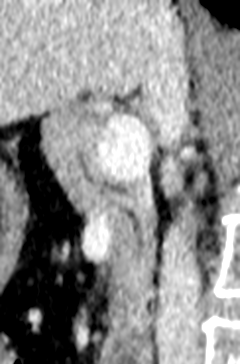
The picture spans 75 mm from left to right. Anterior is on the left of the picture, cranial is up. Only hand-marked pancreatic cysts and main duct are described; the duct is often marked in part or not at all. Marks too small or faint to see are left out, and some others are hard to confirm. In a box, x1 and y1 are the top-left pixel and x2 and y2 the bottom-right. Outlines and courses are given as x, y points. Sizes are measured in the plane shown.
Abdominal CT, portal venous phase, sagittal reformat, averaged over 2 mm, field limited to the pancreas and its surroundings, window level 50, width 250 HU.
This plane shows a cystic lesion in the pancreas, about 8 by 3 mm. A 14 mm stretch of the main pancreatic duct lies in the plane, about 3 mm in diameter. Outline of the cyst: 105,182 109,184 121,184 124,186 124,190 111,190 105,193 100,193 100,188. Course of the main duct: 127,212 140,244.